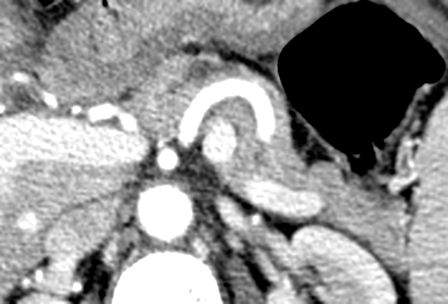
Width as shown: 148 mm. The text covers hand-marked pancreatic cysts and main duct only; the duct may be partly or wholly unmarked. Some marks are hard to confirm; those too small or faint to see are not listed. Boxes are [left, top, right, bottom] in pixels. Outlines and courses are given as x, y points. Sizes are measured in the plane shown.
Abdominal CT after intravenous contrast, transverse slice, 3 mm slab, soft-tissue window.
On this image: There is a pancreatic cystic lesion, measuring about 8 x 7 mm on this slice. It comes within 1 mm of the main duct here. The main pancreatic duct meets this plane in three places, about 3 mm in caliber. Outline of the cyst: 198,60 207,62 211,67 209,73 202,80 193,79 188,74 189,66. First duct segment at (176, 85). Course of the second duct segment: 219,68 236,72. Third duct segment at (258, 155).
Impression: Pancreatic cystic lesion. Main pancreatic duct up to about 3 mm in this view.